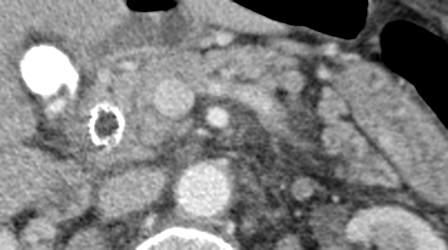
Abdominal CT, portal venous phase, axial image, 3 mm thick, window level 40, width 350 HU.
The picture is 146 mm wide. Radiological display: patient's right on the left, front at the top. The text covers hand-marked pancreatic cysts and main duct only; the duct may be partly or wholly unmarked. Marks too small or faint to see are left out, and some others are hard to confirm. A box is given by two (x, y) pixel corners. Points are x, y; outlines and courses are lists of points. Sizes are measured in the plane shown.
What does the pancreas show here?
A single pancreatic lesion appears as two separate cystic areas that join on other planes. From left to right on the picture: The first is about 6 x 4 mm. The second measures about 7 x 2 mm. The first and second lie within 3 mm of each other; together they span about 14 x 6 mm. The main pancreatic duct meets this plane in two places, about 3 mm in diameter. First part at (346, 146)-(360, 162). Second part at (363, 159)-(381, 174). First duct segment: (133, 103). Second duct segment: (138, 128).